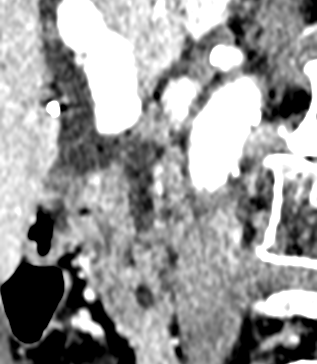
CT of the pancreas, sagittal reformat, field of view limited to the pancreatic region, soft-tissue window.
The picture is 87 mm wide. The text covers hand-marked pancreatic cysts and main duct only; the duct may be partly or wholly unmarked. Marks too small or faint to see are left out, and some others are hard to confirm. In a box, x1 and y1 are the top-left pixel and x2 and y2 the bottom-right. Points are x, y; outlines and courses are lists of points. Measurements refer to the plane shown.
FINDINGS: This plane shows a cystic lesion in the pancreas, about 4 mm. The main duct crosses this plane, about 5 mm in caliber. Cyst at (84, 210). Position of the main duct: (144, 296).
Impression: 4 mm cystic lesion in the pancreas. Main pancreatic duct up to about 5 mm in this view.